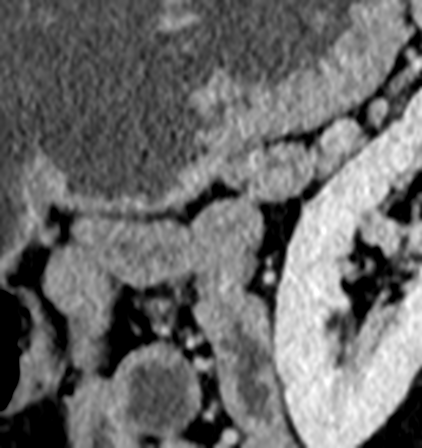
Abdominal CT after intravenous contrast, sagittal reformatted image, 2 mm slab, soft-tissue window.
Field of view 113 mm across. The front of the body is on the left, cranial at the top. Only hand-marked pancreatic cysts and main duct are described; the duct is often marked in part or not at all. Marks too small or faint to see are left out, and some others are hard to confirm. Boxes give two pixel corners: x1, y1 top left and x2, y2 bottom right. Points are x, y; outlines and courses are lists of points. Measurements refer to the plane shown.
On this image: This plane does not pass through a cyst. The main pancreatic duct is cut across, about 3 mm wide. Main duct at (273, 163).
Conclusion: Main duct up to about 3 mm wide where seen.